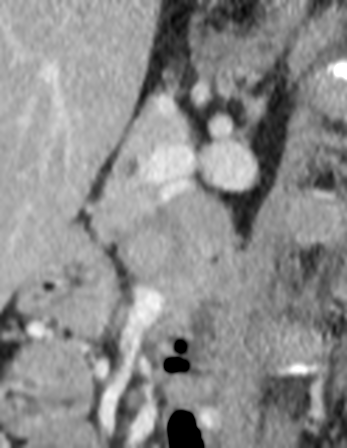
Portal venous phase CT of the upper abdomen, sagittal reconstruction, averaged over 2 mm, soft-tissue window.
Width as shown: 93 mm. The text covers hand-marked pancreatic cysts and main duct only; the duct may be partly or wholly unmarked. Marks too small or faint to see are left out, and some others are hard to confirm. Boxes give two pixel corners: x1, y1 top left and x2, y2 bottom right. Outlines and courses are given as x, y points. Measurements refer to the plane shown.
{"cysts": "This plane does not pass through a cyst.", "main duct": "The main duct crosses this plane, about 3 mm wide.", "position": "Position of the main duct: (131, 168).", "impression": "Main pancreatic duct up to about 3 mm in this view."}